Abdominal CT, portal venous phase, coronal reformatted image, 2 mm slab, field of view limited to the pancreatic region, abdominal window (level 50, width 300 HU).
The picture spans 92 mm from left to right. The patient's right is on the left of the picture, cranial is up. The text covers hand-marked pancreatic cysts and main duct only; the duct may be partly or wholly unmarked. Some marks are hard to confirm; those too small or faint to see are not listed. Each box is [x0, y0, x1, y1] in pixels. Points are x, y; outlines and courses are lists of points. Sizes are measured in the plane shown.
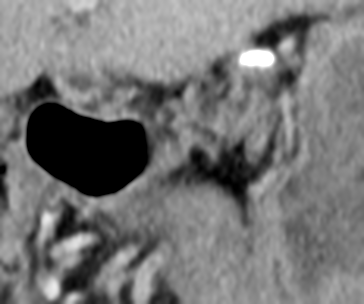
Findings: This plane shows a cystic lesion in the pancreas, about 6 x 3 mm. Position of the cyst: [201, 96, 215, 114].
Impression: Pancreatic cystic lesion.